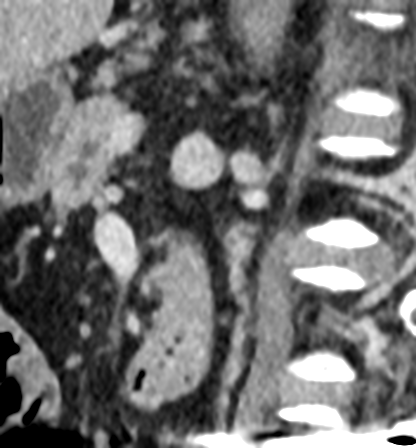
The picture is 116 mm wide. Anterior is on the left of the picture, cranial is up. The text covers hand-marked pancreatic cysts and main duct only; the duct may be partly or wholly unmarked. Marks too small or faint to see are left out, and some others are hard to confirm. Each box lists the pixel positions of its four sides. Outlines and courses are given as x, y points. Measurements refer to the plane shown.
CT of the pancreas, sagittal reformatted image, 2 mm slab, soft-tissue window.
A cyst is seen in the pancreas; it measures about 7 x 5 mm here. The main pancreatic duct is cut across, about 4 mm in diameter. Cyst at left=69, top=161, right=86, bottom=185. Main duct at (89, 149).